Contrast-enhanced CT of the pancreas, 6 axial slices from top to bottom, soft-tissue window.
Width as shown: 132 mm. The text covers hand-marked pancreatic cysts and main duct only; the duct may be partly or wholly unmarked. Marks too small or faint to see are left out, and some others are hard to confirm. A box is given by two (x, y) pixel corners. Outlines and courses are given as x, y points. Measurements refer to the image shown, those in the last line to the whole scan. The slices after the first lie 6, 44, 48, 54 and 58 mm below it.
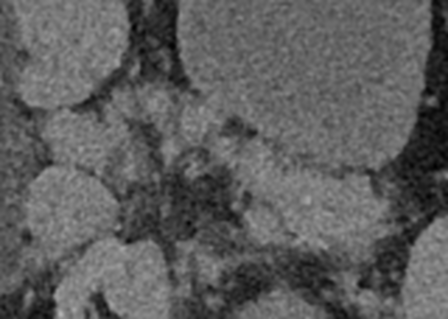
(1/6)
This slice does not pass through a cyst. The main duct crosses this plane, about 3 mm in diameter. Main duct at (332, 209).
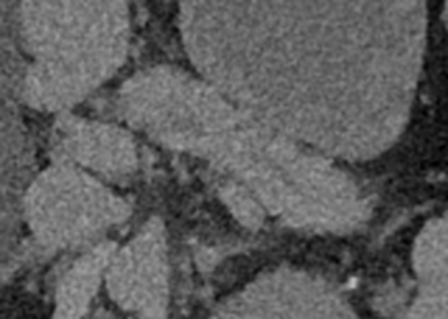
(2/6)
This slice does not pass through a cyst. The main pancreatic duct runs in this plane for about 9 mm, about 2 mm in diameter. The main duct runs through (284, 177) (298, 189).
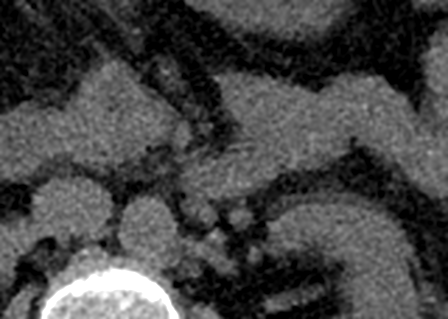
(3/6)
A cystic lesion is seen in the pancreas; it measures about 12 x 10 mm here. Outline of the cyst: (115, 77) (126, 82) (125, 94) (131, 99) (134, 105) (134, 107) (128, 108) (121, 113) (113, 112) (108, 109) (110, 102) (109, 96) (101, 87) (102, 82).
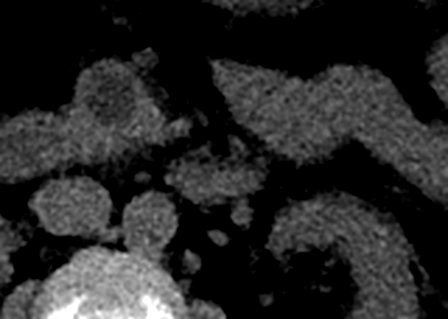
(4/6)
A cystic lesion is seen in the pancreas; it measures about 18 x 16 mm here. Outline of the cyst: (108, 68) (113, 69) (120, 75) (130, 78) (137, 92) (137, 107) (127, 121) (121, 124) (105, 124) (101, 122) (87, 108) (84, 100) (85, 93) (89, 91) (93, 85) (90, 82) (93, 71).
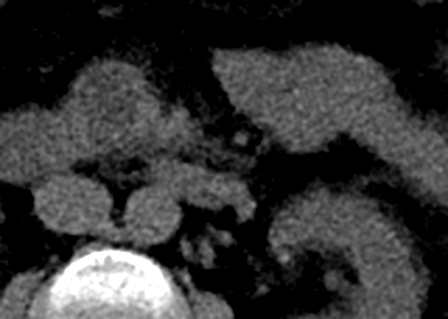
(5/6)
This slice shows a cystic lesion in the pancreas, about 2.0 x 1.6 cm. Its attenuation is about 5 HU. Outline of the cyst: (97, 71) (116, 71) (125, 76) (133, 86) (138, 96) (137, 106) (139, 109) (139, 117) (136, 122) (120, 129) (105, 128) (81, 112) (78, 96) (79, 88).
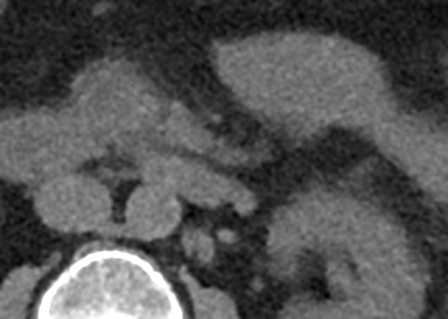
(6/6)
A cystic lesion is seen in the pancreas; it measures about 13 x 11 mm here. Outline of the cyst: (113, 74) (119, 79) (120, 100) (113, 105) (105, 106) (101, 109) (94, 108) (89, 102) (89, 93) (79, 92) (79, 85) (90, 75) (108, 76).
IMPRESSION: One cystic lesion in the pancreas, 24 mm.